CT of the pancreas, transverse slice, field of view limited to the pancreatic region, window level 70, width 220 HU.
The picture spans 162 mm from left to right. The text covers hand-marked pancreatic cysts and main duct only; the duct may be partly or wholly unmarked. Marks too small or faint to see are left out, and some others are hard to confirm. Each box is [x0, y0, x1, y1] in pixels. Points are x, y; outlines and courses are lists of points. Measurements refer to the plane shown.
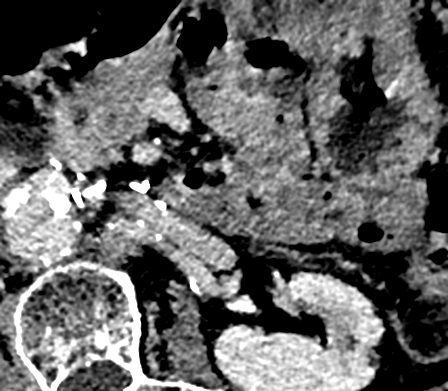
Description: The main duct crosses this plane, about 2 mm in diameter. Main duct: (111, 116).
Summary: Main duct up to about 2 mm wide where seen.